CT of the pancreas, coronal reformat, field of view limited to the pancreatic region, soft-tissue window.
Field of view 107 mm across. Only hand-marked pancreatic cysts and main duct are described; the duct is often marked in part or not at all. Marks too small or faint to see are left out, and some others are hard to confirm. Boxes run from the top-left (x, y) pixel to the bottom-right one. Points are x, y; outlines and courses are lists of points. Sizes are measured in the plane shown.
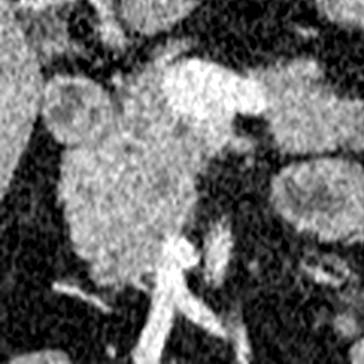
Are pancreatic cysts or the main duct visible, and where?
There are two pancreatic cysts in view. From left to right on the picture: The first is about 6 x 4 mm. The second measures about 4 mm. The main pancreatic duct is cut across, about 3 mm in diameter. First cyst: (75, 181) to (91, 196). Second cyst: (130, 149). Position of the main duct: (178, 131).